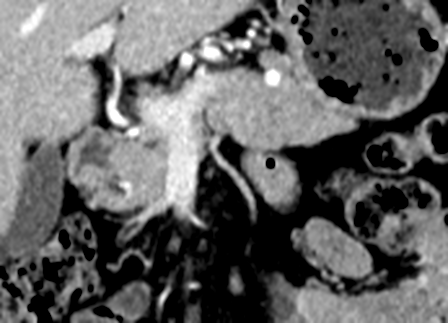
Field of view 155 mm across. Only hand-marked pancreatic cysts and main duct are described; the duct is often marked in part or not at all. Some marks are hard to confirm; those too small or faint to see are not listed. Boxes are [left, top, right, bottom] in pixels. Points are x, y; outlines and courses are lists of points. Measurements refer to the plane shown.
Abdominal CT, portal venous phase, coronal reformat, 3 mm slab, abdominal window (level 60, width 250 HU).
Description: This plane does not pass through a cyst. The main pancreatic duct meets this plane in two places, about 3 mm in caliber. Position of the first duct segment: (150, 145). Position of the second duct segment: (272, 110).
Impression: Main pancreatic duct up to about 3 mm in this view.